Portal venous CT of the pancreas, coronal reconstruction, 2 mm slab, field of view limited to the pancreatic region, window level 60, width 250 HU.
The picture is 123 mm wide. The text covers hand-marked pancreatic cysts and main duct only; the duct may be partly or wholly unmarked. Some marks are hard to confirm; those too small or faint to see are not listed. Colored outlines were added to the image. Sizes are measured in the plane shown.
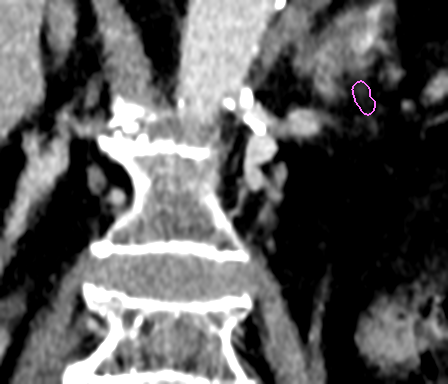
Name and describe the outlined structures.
The structure outlined in pink is a cystic lesion of the pancreas. This plane shows a cyst in the pancreas, about 9 by 4 mm.